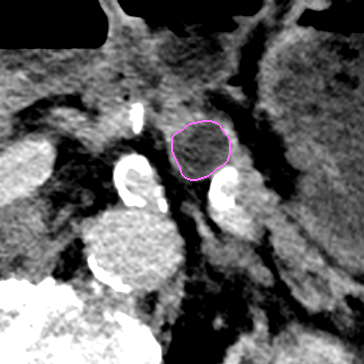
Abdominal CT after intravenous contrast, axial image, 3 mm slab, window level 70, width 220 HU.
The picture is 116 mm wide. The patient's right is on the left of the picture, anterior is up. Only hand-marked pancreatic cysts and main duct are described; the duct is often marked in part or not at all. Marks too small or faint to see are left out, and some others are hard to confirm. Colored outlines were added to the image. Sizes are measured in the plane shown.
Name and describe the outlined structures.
The pink outline marks a pancreatic cyst. This slice shows a cystic lesion in the pancreas, about 20 by 18 mm. It measures about 20 HU.